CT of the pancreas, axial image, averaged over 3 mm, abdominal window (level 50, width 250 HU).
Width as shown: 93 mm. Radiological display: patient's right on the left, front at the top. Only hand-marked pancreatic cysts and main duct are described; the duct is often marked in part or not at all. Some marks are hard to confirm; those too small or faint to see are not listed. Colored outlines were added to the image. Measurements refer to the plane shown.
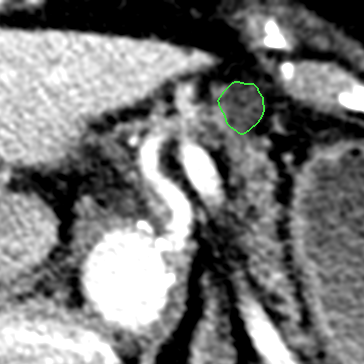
Findings: The green outline marks a pancreatic cyst. There is a pancreatic cystic lesion, measuring about 13 x 11 mm on this slice. It measures about 5 HU.
Impression: Cystic lesion in the pancreas.